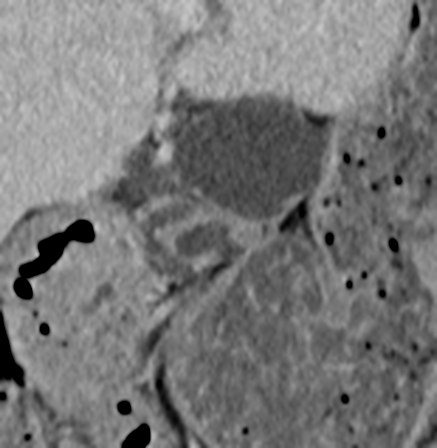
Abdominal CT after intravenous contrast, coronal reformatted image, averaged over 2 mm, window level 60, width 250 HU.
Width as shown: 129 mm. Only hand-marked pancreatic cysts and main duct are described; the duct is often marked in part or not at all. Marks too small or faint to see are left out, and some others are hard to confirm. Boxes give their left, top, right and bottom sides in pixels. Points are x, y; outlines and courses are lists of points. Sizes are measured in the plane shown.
On this image: A single pancreatic lesion appears as three separate cystic areas that join on other planes. From left to right on the picture: The first is about 18 by 8 mm. The second measures about 18 x 8 mm. The third is about 6.5 x 3.5 cm. The attenuation of the second is about 15 HU. The attenuation of the third is about 10 HU; the surrounding tissue measures about 65 HU. The edge of the first part runs through (177, 205) (184, 205) (186, 209) (173, 222) (157, 227) (153, 231) (152, 235) (160, 244) (160, 249) (149, 252) (140, 228) (141, 225) (155, 214) (168, 214). Outline of the second part: (221, 219) (230, 226) (229, 234) (225, 240) (215, 241) (207, 249) (190, 256) (184, 255) (179, 251) (174, 242) (177, 237) (197, 225) (212, 223). The edge of the third part runs through (262, 97) (294, 102) (326, 143) (315, 180) (299, 187) (268, 219) (242, 220) (204, 198) (187, 203) (179, 193) (153, 196) (131, 213) (119, 207) (113, 198) (114, 186) (136, 148) (152, 143) (153, 164) (169, 165) (180, 137) (199, 124) (203, 113) (227, 111) (245, 99).
IMPRESSION: Cystic lesion in the pancreas.